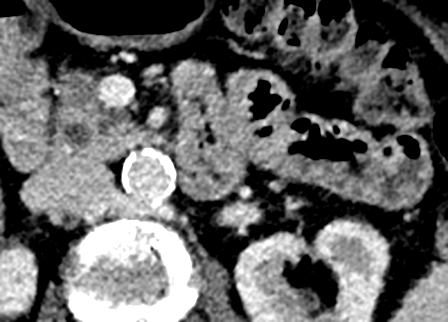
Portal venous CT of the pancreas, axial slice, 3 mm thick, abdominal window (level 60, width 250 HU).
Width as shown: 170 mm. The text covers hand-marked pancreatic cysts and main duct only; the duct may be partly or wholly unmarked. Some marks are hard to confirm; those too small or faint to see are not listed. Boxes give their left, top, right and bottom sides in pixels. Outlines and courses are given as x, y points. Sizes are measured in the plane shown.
Findings: This slice does not pass through a cyst. The main duct crosses this plane, about 4 mm in diameter. Main duct: (102, 127).
Summary: Main duct up to about 4 mm wide where seen.